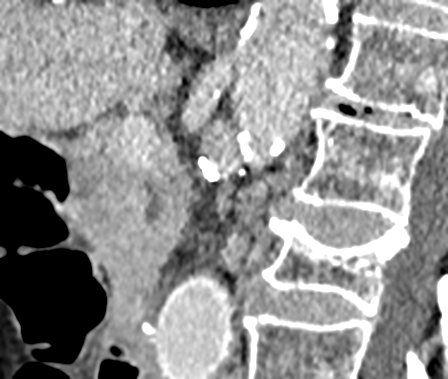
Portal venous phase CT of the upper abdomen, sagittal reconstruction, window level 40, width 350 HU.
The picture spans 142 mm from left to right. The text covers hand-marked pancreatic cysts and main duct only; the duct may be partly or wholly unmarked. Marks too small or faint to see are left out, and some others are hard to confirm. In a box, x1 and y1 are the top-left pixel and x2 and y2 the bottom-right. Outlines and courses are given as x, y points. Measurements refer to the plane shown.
Description: The main duct can be followed for about 14 mm on this plane, about 4 mm in caliber. Course of the main duct: 147,185 150,219.
Conclusion: Main pancreatic duct up to about 4 mm in this view.